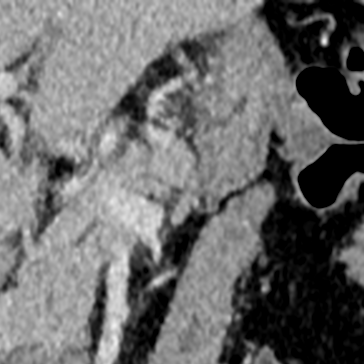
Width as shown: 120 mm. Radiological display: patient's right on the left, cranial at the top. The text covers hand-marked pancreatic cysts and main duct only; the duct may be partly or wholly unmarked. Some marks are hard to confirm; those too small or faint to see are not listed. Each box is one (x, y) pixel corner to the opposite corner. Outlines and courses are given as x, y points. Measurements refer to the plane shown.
Contrast-enhanced CT of the pancreas, coronal reformatted image, soft-tissue window.
FINDINGS: A cystic lesion is seen in the pancreas; it measures about 5 mm here. It lies about 4 mm from the main duct. The main pancreatic duct meets this plane in two places, about 2 mm in diameter. Cyst: (173, 195). The first duct segment runs through 78,241 93,222. The second duct segment runs through 144,175 159,180.
Summary: 5 mm cystic lesion in the pancreas. Main pancreatic duct up to about 2 mm in this view.